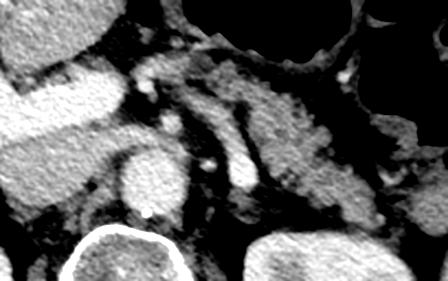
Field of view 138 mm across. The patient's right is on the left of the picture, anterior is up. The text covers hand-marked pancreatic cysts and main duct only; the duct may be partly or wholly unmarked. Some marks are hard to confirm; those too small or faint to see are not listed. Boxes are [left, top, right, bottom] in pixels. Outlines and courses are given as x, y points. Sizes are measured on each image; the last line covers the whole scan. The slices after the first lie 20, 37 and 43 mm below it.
Contrast-enhanced CT of the pancreas, series of 4 axial images, cranial to caudal, soft-tissue window.
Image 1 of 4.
Pancreatic cyst, about 7 x 6 mm in this plane. Cyst: [189, 57, 207, 77].
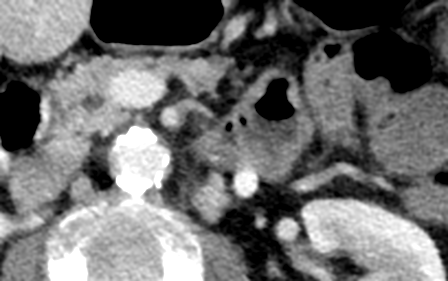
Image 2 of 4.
Pancreatic cyst, about 8 x 5 mm in this plane. Cyst at [80, 93, 103, 110].
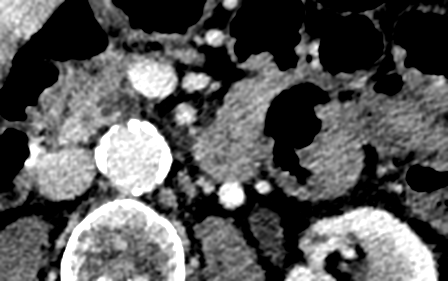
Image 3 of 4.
This slice shows a cyst in the pancreas, about 11 by 6 mm. Outline of the cyst: 121,92 126,92 132,95 137,111 135,113 124,113 115,110 106,113 104,111 105,104.
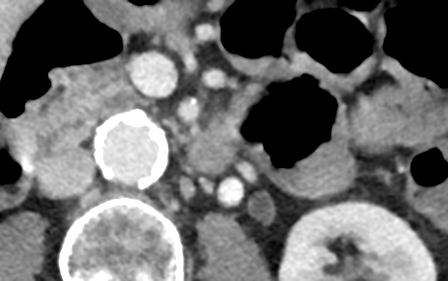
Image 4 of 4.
There is a pancreatic cyst, measuring about 5 mm on this slice. Position of the cyst: [110, 96, 125, 107].
IMPRESSION: Three cystic lesions of the pancreas, the largest 12 mm.